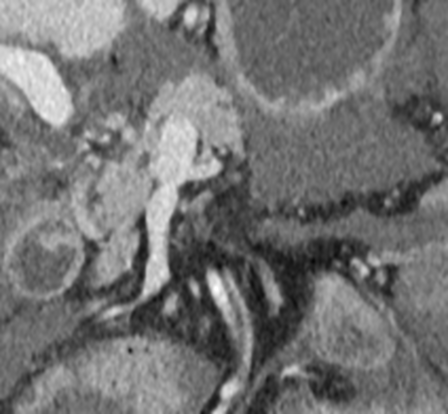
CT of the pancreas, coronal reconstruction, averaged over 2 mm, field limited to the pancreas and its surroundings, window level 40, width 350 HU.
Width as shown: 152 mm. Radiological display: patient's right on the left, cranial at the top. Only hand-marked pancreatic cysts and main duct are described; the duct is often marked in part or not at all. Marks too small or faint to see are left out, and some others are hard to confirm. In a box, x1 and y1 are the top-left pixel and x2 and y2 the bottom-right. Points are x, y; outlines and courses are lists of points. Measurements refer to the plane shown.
On this image: This plane does not pass through a cyst. The main duct is cut in two separate segments on this plane, about 4 mm wide. First duct segment: (144, 159). Position of the second duct segment: (225, 107).
Conclusion: Main pancreatic duct up to about 4 mm in this view.